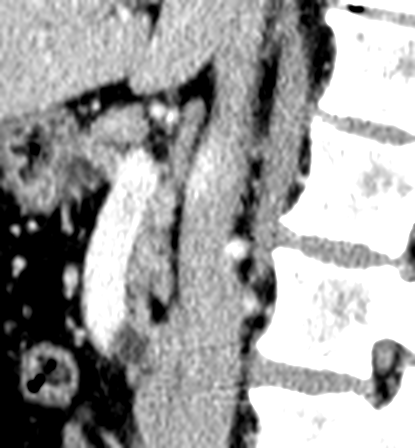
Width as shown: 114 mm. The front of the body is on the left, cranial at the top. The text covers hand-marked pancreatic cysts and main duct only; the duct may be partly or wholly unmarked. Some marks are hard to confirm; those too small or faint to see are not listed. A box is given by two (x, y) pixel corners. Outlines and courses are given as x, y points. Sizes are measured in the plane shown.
CT of the pancreas, sagittal reconstruction, averaged over 3 mm, field of view limited to the pancreatic region, abdominal window (level 50, width 250 HU).
FINDINGS: This plane shows two cysts in the pancreas. They are listed from left to right on the picture. The first measures about 7 by 5 mm. The second measures about 11 x 9 mm. The first lies about 6 mm from the main duct. The attenuation of the second is about 15 HU; the surrounding tissue measures about 90 HU. The main pancreatic duct is cut across, about 3 mm wide. First cyst at (66, 157)-(90, 177). Position of the second cyst: (113, 326)-(148, 363). Main duct at (107, 143).
IMPRESSION: Two cystic lesions of the pancreas on this image. Main duct up to about 3 mm wide where seen.